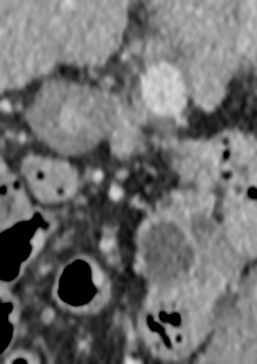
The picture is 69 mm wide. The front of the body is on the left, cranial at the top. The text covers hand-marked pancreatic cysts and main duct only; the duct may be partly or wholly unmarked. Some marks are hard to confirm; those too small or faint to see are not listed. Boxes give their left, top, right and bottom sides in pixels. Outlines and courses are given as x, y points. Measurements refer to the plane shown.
Portal venous phase CT of the upper abdomen, sagittal reformat, field limited to the pancreas and its surroundings, abdominal window (level 40, width 350 HU).
There is a pancreatic cyst, measuring about 18 x 14 mm on this plane. Its attenuation is about 10 HU. Cyst: left=141, top=220, right=194, bottom=285.